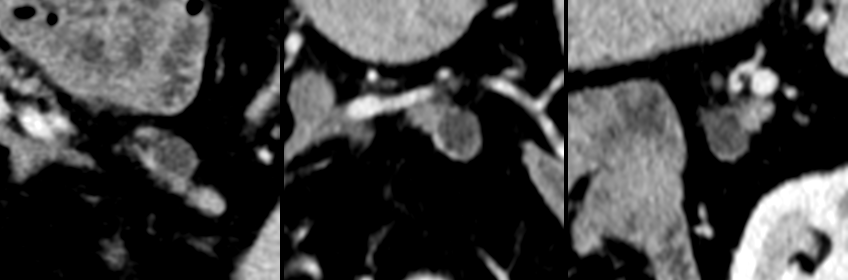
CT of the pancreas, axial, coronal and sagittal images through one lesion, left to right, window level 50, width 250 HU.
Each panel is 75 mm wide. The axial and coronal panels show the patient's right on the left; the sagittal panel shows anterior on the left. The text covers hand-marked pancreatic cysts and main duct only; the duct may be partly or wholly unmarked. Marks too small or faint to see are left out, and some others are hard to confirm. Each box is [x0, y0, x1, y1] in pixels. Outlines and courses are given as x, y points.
Pancreatic cyst, seen in three planes. Here it spans about 11 mm from side to side, 12 mm from front to back and 13 mm from top to bottom. It measures about 5 HU. The edge of the cyst on the axial panel runs through 174,136 186,140 195,152 193,169 187,177 176,177 166,173 154,159 155,148 163,141. Outline of the cyst on the coronal panel: 447,107 455,110 467,109 474,113 479,123 479,130 465,154 461,155 452,149 446,148 438,132 438,116. The edge of the cyst on the sagittal panel runs through 716,109 728,111 738,116 741,124 747,131 748,144 746,147 730,155 725,155 710,144 704,131 704,126 706,120.